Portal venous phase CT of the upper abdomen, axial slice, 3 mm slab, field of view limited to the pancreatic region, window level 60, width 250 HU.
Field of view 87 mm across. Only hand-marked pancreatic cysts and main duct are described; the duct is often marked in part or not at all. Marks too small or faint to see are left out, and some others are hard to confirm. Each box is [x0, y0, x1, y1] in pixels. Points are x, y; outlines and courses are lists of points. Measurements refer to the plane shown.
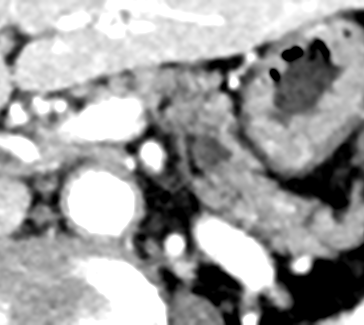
Findings: A cyst is seen in the pancreas; it measures about 8 by 5 mm here. The main pancreatic duct is cut across, about 3 mm in diameter. Cyst: [202, 137, 229, 163]. Main duct: (130, 85).
Impression: Pancreatic cyst. Main pancreatic duct up to about 3 mm in this view.